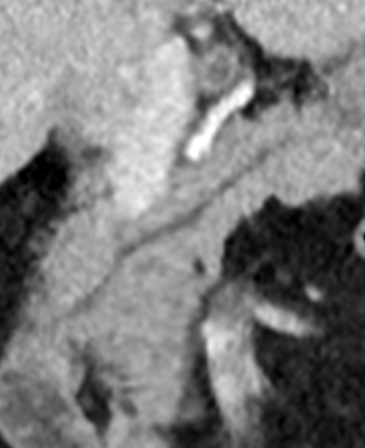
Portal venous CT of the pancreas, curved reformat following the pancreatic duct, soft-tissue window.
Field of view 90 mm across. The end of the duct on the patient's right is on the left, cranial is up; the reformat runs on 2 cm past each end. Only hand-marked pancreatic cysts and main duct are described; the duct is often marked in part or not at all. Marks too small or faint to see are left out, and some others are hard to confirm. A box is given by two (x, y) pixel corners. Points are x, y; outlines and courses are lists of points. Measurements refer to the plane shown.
The main pancreatic duct can be followed for about 50 mm in one stretch, and two shorter segments are also cut; it is about 3 mm in diameter. Course of the first duct segment: (80, 307) (104, 283). The second duct segment runs through (114, 271) (135, 244) (178, 224) (206, 204) (241, 172) (268, 151). Position of the third duct segment: (282, 143).